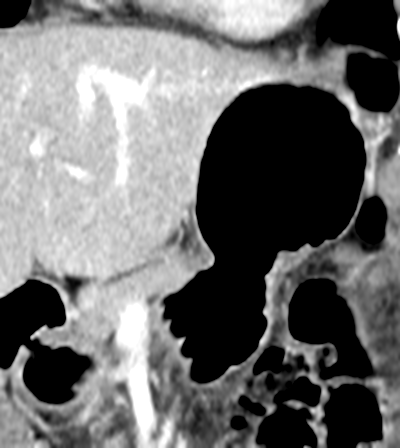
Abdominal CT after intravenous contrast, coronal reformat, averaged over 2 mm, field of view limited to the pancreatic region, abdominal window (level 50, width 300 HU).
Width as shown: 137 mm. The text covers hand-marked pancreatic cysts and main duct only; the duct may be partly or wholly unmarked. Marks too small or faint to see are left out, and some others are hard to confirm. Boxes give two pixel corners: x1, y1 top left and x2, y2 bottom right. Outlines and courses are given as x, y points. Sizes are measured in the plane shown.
No pancreatic cyst is seen on this plane. The main pancreatic duct meets this plane in two places, about 2 mm in caliber. The first duct segment runs through 108,281 123,275. Course of the second duct segment: 135,270 143,267.